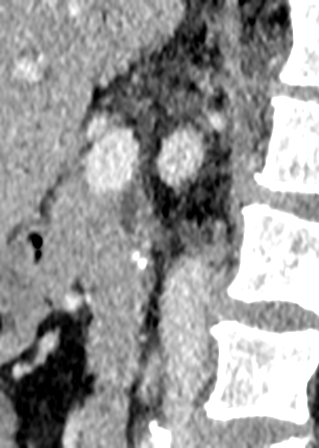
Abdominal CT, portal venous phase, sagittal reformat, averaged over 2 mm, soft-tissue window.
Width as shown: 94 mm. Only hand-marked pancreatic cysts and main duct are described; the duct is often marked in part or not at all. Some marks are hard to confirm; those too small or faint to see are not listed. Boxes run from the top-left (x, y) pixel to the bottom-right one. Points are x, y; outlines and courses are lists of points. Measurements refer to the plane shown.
- Cysts: A cyst is seen in the pancreas; it measures about 12 x 6 mm here.
- Measurements: It lies about 6 mm from the main duct.
- Main duct: The main pancreatic duct is cut across, about 2 mm wide.
- Position: Position of the cyst: (118, 193) to (136, 232). Main duct at (95, 224).
- Impression: 12 mm cyst in the pancreas. Main duct up to about 2 mm wide where seen.